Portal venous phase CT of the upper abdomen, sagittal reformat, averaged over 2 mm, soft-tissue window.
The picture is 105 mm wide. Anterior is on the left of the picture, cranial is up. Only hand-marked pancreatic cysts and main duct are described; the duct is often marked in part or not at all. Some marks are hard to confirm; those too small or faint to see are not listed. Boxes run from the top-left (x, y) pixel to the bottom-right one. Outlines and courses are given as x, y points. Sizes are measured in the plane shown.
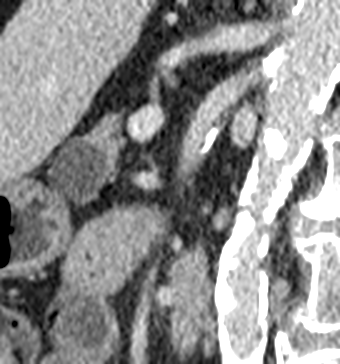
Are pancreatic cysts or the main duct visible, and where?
There is a pancreatic cyst, measuring about 17 by 14 mm on this plane. It measures about 10 HU. Cyst: (54, 142) to (106, 194).